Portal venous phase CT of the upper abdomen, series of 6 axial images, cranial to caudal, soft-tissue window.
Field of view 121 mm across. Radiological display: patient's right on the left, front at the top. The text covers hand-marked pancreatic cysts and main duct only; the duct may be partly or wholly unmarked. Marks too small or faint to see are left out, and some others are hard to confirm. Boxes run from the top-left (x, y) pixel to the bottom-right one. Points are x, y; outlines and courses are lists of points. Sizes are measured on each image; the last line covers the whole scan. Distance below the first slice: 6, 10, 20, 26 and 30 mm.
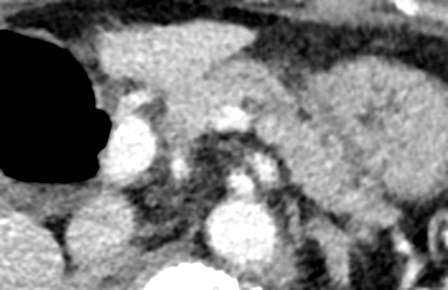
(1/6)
The main duct is cut in two separate segments on this slice, about 2 mm wide. First duct segment at (244, 76). Position of the second duct segment: (256, 80).
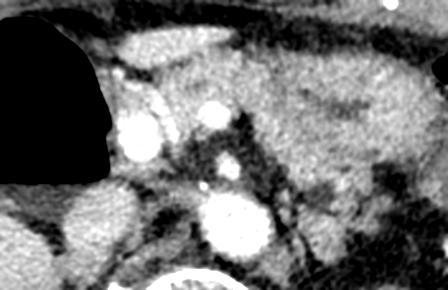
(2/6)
This slice shows a cystic lesion in the pancreas, about 9 by 8 mm. The main pancreatic duct is cut across, about 2 mm in diameter. The edge of the cyst runs through 323,179 332,180 337,191 337,199 329,207 315,203 305,194 308,184. Main duct at (197, 85).
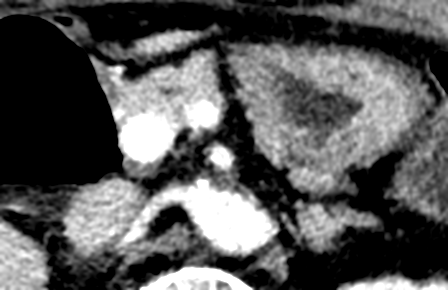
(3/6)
A cystic lesion is seen in the pancreas; it measures about 3 mm here. The main pancreatic duct is cut across, about 2 mm wide. Cyst at (323, 198). Main duct: (170, 90).
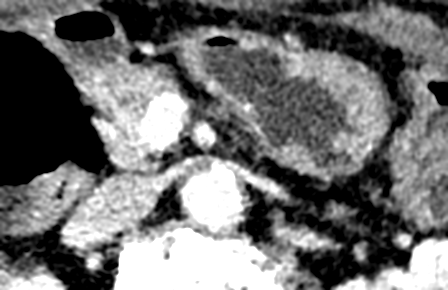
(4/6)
This slice does not pass through a cyst. The main pancreatic duct is cut across, about 2 mm in caliber. Position of the main duct: (121, 101).
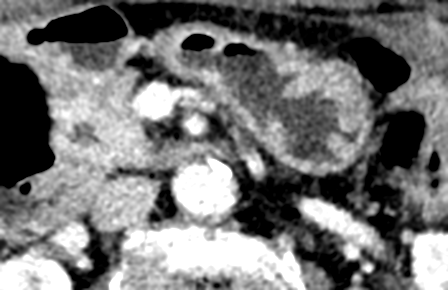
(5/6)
This slice shows a cystic lesion in the pancreas, about 7 by 5 mm. Position of the cyst: (74, 122) to (96, 140).
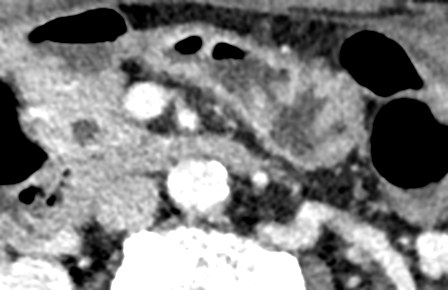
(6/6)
This slice shows a cystic lesion in the pancreas, about 9 x 8 mm. Its attenuation is about 30 HU; the surrounding tissue measures about 130 HU. Outline of the cyst: 78,118 92,119 97,123 99,132 94,142 82,146 74,141 70,124.
IMPRESSION: Two pancreatic cysts; the largest measures up to 13 mm. Main pancreatic duct up to about 2 mm.